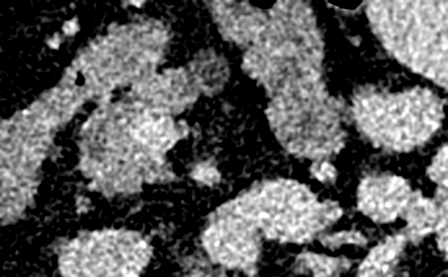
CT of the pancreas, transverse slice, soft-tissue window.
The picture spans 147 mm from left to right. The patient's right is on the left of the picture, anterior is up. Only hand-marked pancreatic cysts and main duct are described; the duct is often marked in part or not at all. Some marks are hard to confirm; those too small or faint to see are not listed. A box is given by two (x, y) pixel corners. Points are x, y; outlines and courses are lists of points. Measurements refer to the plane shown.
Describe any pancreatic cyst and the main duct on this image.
A cyst is seen in the pancreas; it measures about 14 x 12 mm here. Its attenuation is about 0 HU. Outline of the cyst: (206, 50) (210, 50) (222, 57) (225, 62) (226, 70) (225, 81) (211, 92) (204, 91) (196, 86) (189, 76) (189, 69) (195, 55) (198, 52).